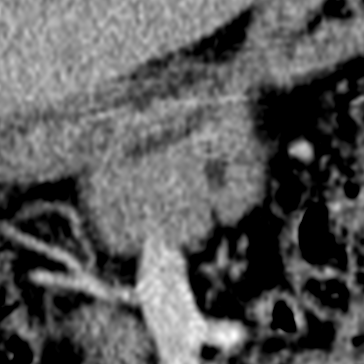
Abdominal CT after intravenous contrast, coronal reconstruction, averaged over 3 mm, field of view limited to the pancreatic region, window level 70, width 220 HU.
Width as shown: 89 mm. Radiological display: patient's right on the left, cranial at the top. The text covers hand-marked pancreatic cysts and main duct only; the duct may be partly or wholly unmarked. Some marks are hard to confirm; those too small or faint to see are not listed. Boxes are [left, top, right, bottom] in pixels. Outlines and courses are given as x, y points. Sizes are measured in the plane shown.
This plane shows a cyst in the pancreas, about 8 x 6 mm. The distance from it to the main pancreatic duct is about 8 mm. The main duct can be followed for about 25 mm on this plane, about 3 mm wide. Cyst at [205, 159, 225, 187]. The main duct runs through 130,154 171,136 200,117.